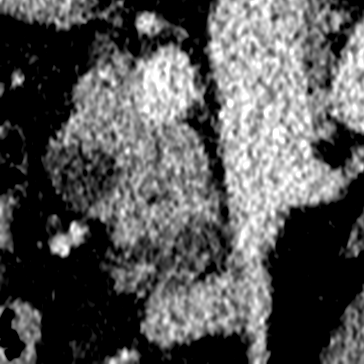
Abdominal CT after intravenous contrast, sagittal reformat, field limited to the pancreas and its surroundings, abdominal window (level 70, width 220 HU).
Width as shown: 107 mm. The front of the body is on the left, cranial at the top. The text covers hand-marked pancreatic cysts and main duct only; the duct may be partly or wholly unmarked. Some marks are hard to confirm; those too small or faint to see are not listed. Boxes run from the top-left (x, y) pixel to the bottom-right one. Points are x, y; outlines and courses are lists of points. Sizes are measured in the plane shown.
This plane shows four cystic areas. They are listed from left to right on the picture. The first measures about 22 x 19 mm. The second is about 3 mm. The third measures about 7 x 3 mm. The fourth is about 35 x 13 mm. The third and fourth are parts of one lesion that join on other planes. The first measures about 0 HU. The fourth measures about 10 HU. Outline of the first area: 76,136 80,137 83,147 88,152 98,149 112,157 120,171 112,194 107,197 101,197 88,205 77,205 67,199 57,188 56,175 46,164 46,161 55,155 59,147 67,147. Second area at (108, 50). Third area at (145, 192) to (165, 204). The edge of the fourth area runs through 186,228 216,236 223,249 219,260 203,265 197,270 144,260 120,268 113,268 107,264 116,249 121,249 126,256 129,256 138,241 145,237 159,242 160,249 157,257 163,258 174,248 181,249 183,247 182,237.